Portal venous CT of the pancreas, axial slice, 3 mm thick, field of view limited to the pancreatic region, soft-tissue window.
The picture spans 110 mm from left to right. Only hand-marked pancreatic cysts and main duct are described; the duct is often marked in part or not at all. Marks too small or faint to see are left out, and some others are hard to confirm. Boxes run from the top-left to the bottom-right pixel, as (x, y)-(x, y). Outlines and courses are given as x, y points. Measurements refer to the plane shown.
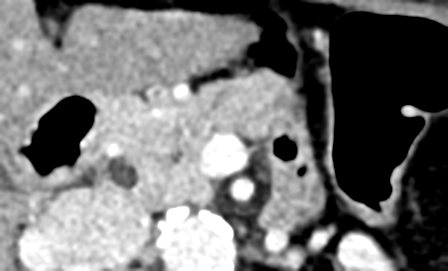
FINDINGS: The main duct crosses this plane, about 3 mm in diameter. Main duct at (175, 157).
Summary: Main pancreatic duct up to about 3 mm in this view.